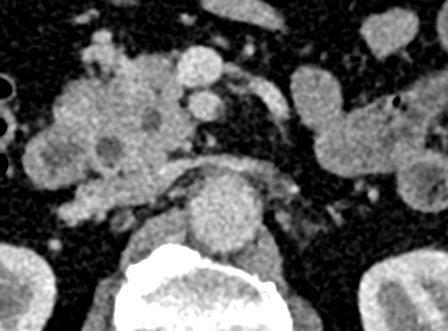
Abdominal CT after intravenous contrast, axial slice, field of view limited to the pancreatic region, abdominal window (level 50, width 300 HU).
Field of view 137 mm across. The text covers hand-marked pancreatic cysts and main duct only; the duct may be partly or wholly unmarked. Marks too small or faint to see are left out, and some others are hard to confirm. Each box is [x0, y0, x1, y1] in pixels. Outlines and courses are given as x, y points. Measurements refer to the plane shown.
Pancreatic cyst, about 3 mm in this plane. Position of the cyst: (158, 91).